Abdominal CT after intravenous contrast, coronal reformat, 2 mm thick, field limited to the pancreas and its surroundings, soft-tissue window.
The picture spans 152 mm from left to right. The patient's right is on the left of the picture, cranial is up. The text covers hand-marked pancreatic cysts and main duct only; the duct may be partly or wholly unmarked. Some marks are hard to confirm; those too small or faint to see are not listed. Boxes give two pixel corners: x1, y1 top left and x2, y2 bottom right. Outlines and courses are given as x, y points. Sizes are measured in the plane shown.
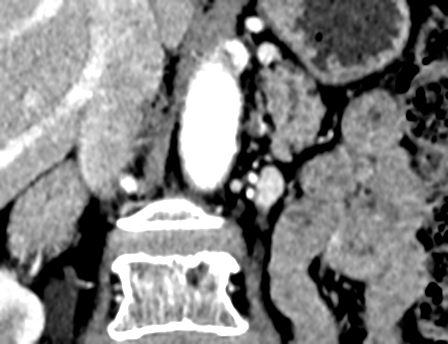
The main pancreatic duct is cut across, about 3 mm in diameter. Main duct: (289, 118).